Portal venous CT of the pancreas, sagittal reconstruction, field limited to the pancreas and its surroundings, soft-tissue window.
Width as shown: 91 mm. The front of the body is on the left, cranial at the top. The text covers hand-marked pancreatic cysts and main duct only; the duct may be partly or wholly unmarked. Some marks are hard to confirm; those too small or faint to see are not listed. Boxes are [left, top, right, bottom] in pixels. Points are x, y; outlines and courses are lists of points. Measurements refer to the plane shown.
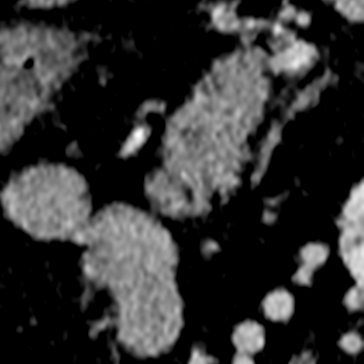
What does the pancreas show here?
A cystic lesion is seen in the pancreas; it measures about 4 mm here. Cyst at (188, 132).